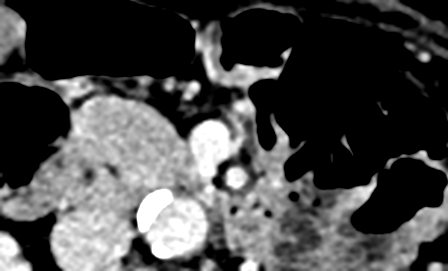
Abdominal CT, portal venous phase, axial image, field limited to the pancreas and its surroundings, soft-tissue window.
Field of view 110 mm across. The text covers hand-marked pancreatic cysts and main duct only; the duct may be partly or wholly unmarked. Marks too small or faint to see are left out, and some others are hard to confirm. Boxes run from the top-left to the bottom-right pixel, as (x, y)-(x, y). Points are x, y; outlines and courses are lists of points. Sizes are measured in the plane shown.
Findings: This slice does not pass through a cyst. The main duct crosses this plane, about 2 mm in diameter. Main duct at (112, 170).
Conclusion: Main duct up to about 2 mm wide where seen.